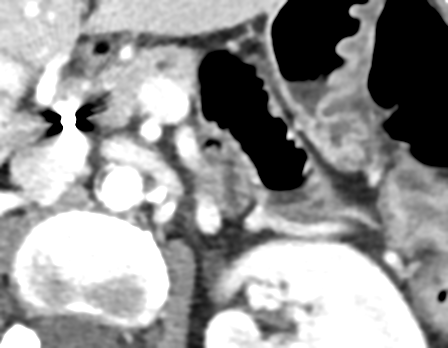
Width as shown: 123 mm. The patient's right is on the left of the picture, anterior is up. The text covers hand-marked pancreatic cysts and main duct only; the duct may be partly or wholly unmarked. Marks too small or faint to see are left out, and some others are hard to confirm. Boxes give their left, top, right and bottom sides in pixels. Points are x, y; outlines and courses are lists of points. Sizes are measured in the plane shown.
Abdominal CT, portal venous phase, transverse slice, averaged over 3 mm, soft-tissue window.
No pancreatic cyst is seen on this slice. The main pancreatic duct is cut across, about 3 mm in caliber. Main duct: (161, 65).